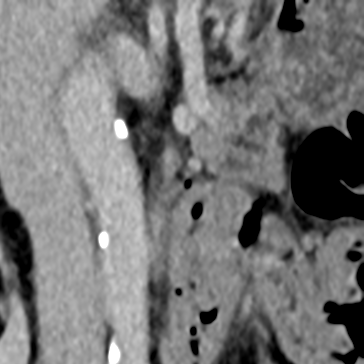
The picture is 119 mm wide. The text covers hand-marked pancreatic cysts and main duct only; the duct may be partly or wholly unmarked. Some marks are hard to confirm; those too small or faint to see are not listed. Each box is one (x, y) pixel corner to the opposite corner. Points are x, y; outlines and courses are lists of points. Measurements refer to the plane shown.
Abdominal CT after intravenous contrast, coronal reformat, averaged over 2 mm, field limited to the pancreas and its surroundings, soft-tissue window.
Findings: Two pancreatic cystic lesions are seen on this plane. They are listed from left to right, the upper first where one lies above another. The first is about 6 by 5 mm. The second measures about 5 mm. The distance from the first to the main pancreatic duct is about 3 mm. The second lies less than 1 mm from the main pancreatic duct on this image. An 11 mm stretch of the main pancreatic duct lies in the plane, about 4 mm in diameter. First cyst: (248, 116) to (265, 130). Second cyst: (256, 148). The main duct runs through 231,139 252,151.
Conclusion: Two cystic lesions of the pancreas on this image. Main duct up to about 4 mm wide where seen.